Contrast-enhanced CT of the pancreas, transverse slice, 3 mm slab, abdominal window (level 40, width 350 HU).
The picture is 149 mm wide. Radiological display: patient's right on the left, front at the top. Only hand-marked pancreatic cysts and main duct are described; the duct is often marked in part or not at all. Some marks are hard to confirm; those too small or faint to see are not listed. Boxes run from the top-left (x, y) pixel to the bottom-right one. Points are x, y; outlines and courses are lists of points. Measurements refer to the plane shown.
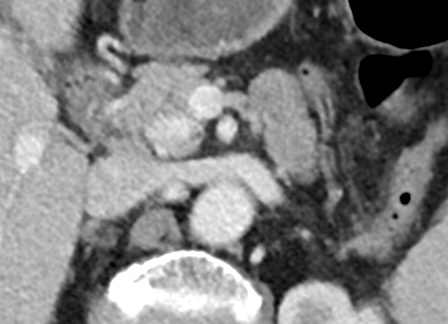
On this image: No pancreatic cyst is seen on this slice. The main pancreatic duct is cut across, about 3 mm in caliber. Main duct at (169, 96).
Summary: Main duct up to about 3 mm wide where seen.